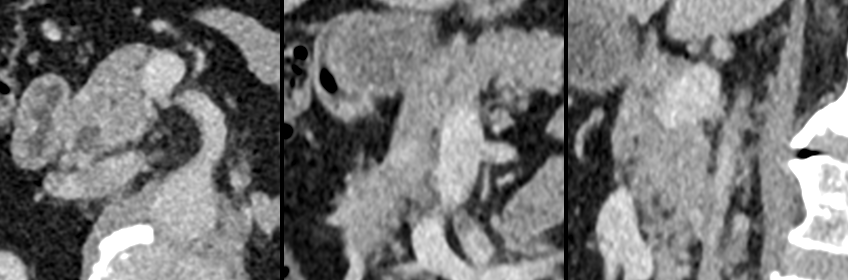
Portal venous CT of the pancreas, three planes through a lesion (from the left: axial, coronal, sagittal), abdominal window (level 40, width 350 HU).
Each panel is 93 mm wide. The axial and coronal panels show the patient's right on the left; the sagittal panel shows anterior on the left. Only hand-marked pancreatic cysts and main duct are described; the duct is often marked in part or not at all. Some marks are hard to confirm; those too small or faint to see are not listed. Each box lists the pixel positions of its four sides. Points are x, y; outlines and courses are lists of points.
Description: The three planes cross in a pancreatic cystic lesion. Dimensions on these planes: 3 (transverse) x 3 (AP) x 5 (craniocaudal) mm. The main duct can be seen on the coronal and sagittal panels, about 5 mm in diameter. Cyst on the axial panel at (136, 68). Position of the cyst on the coronal panel: (434, 131). Position of the cyst on the sagittal panel: (635, 140).
IMPRESSION: 5 mm cystic lesion in the pancreas.